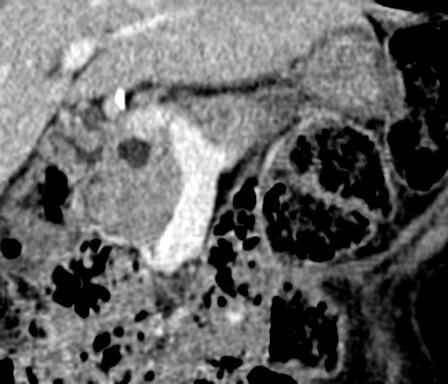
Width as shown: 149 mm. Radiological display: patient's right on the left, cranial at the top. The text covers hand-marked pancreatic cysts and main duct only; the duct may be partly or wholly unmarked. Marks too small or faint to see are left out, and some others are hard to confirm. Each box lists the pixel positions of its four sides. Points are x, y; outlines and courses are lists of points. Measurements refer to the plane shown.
CT of the pancreas, coronal reformatted image, averaged over 2 mm, soft-tissue window.
On this image: A cystic lesion is seen in the pancreas; it measures about 12 by 11 mm here. Its attenuation is about 15 HU. The main duct crosses this plane, about 3 mm in diameter. Cyst at left=117, top=138, right=150, bottom=170. Main duct at (223, 114).
Impression: Cystic lesion in the pancreas. Main duct up to about 3 mm wide where seen.